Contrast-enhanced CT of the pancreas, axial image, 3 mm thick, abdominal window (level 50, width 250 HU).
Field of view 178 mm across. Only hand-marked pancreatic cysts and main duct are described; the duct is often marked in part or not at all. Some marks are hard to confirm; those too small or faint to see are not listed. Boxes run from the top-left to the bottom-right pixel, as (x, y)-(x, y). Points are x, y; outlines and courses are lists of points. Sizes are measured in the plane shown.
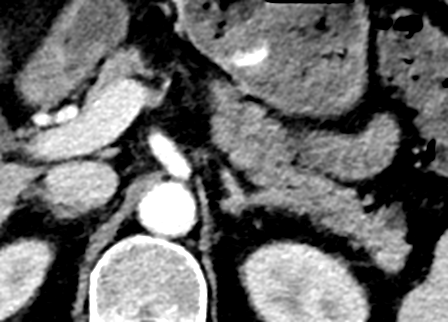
This slice shows a cystic lesion in the pancreas, about 7 x 4 mm. Cyst at (385, 212)-(397, 227).